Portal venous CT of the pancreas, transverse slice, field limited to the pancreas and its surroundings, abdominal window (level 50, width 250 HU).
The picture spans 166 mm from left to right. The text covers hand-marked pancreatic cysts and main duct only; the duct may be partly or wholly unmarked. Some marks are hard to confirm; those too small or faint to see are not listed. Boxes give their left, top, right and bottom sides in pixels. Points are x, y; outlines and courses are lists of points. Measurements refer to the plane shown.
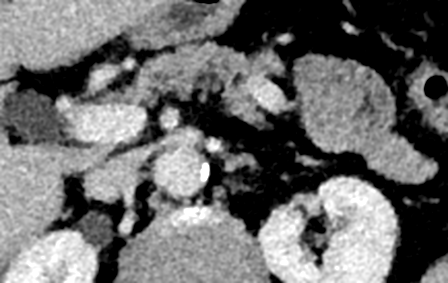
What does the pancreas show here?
No pancreatic cyst is seen on this slice. The main pancreatic duct is cut across, about 2 mm wide. Main duct: (158, 75).